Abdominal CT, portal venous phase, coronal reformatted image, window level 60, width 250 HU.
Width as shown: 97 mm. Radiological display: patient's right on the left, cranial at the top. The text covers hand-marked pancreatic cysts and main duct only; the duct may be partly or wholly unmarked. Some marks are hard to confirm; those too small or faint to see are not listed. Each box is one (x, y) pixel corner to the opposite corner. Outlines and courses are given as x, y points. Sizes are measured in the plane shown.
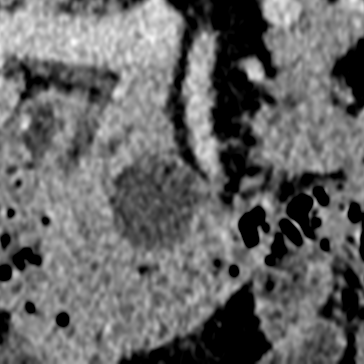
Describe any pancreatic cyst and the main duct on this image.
Pancreatic cyst, about 27 by 24 mm in this plane. Its attenuation is about 10 HU. The distance from it to the main pancreatic duct is about 7 mm. The main pancreatic duct is cut across, about 2 mm in caliber. Outline of the cyst: 146,152 152,152 173,163 181,171 192,174 193,186 199,197 198,206 185,225 187,235 183,239 157,250 136,247 127,241 116,229 112,220 112,209 109,203 109,196 114,191 114,183 118,175 125,167 142,161. Main duct: (129, 128).